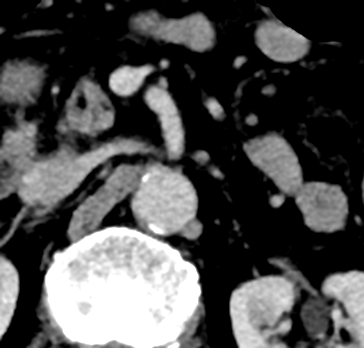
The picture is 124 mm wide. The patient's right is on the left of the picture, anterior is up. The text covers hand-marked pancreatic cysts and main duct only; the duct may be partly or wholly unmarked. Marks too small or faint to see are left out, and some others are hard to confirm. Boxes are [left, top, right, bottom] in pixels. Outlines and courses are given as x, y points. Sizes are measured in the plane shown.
Portal venous CT of the pancreas, axial image, 3 mm slab, abdominal window (level 60, width 250 HU).
- Cysts: Pancreatic cystic lesion, about 7 by 5 mm in this plane.
- Position: Cyst: [74, 91, 87, 111].
- Impression: Pancreatic cystic lesion.